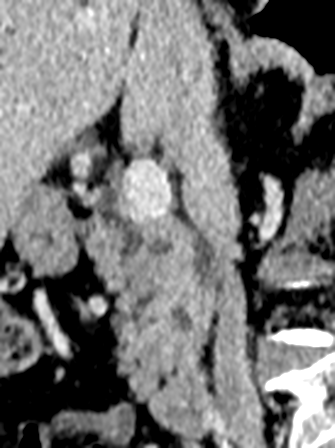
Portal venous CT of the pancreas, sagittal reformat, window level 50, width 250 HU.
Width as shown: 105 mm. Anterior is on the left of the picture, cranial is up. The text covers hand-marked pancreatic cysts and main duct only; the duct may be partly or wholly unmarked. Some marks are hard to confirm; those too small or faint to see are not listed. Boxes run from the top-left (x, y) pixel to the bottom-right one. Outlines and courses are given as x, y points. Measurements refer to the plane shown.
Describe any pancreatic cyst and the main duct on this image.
The main pancreatic duct meets this plane in three places, 4 to 7 mm in caliber. First duct segment at (131, 240). Position of the second duct segment: (159, 247). Position of the third duct segment: (179, 314).